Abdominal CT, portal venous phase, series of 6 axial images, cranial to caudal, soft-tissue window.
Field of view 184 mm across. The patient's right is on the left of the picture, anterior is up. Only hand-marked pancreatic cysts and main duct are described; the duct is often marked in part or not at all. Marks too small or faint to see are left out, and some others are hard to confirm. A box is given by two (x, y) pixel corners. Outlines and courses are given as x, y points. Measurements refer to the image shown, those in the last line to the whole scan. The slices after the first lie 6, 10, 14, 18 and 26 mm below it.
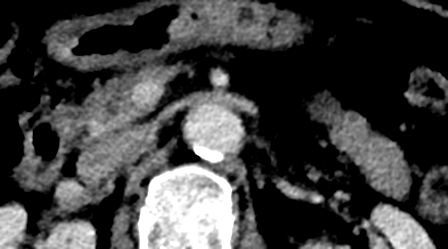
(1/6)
This slice does not pass through a cyst. The main pancreatic duct is cut across, about 4 mm in diameter. Main duct at (110, 107).
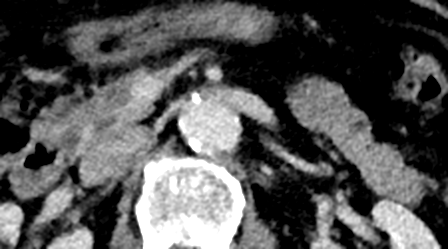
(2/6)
This slice does not pass through a cyst. The main pancreatic duct is cut across, about 4 mm wide. Main duct at (105, 123).
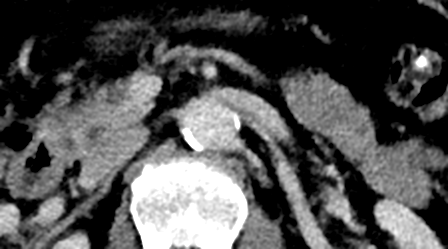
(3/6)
This slice does not pass through a cyst. The main pancreatic duct is cut across, about 4 mm wide. Main duct: (92, 134).
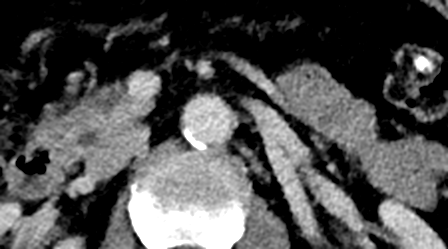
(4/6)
No pancreatic cyst is seen on this slice. The main duct crosses this plane, about 5 mm in caliber. Position of the main duct: (86, 139).
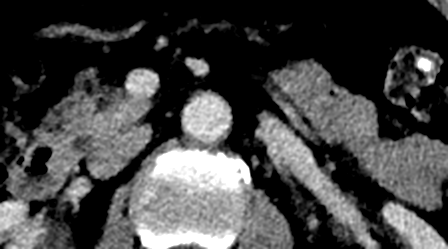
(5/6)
No pancreatic cyst is seen on this slice. The main duct crosses this plane, about 5 mm in diameter. Main duct at (80, 141).
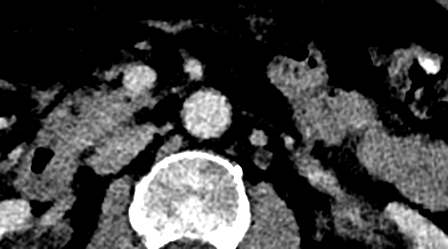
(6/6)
There are two pancreatic cystic lesions in view. From left to right on the picture: The first measures about 4 mm. The second measures about 4 mm. First cyst at (75, 111). Second cyst at (126, 99).
Impression: Two pancreatic cysts; the largest measures up to 8 mm. Main pancreatic duct up to about 5 mm.